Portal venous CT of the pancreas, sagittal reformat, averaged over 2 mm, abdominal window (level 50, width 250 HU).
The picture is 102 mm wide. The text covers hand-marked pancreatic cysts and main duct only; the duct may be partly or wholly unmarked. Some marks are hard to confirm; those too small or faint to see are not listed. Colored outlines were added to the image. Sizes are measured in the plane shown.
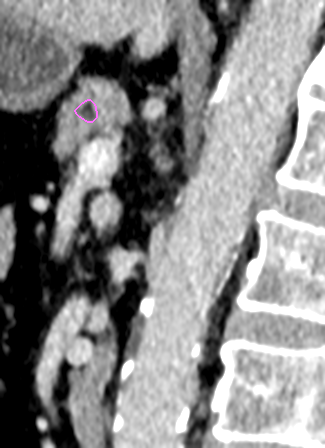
The structure outlined in pink is the main pancreatic duct. No pancreatic cyst is seen on this plane. The main pancreatic duct is cut across, about 5 mm wide.